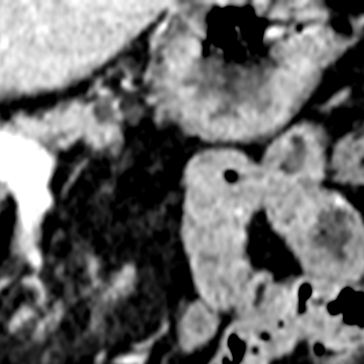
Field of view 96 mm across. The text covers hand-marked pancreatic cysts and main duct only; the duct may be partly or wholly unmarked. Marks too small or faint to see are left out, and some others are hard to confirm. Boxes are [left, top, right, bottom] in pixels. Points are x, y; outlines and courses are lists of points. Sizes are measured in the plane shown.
Abdominal CT after intravenous contrast, coronal reformatted image, 2 mm thick, window level 50, width 250 HU.
There are two pancreatic cysts in view. From left to right on the picture: The first is about 6 x 5 mm. The second is about 6 x 5 mm. Position of the first cyst: [94, 100, 111, 120]. Second cyst at [122, 106, 142, 122].